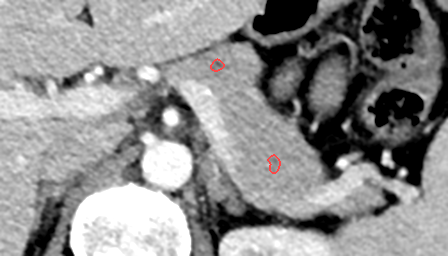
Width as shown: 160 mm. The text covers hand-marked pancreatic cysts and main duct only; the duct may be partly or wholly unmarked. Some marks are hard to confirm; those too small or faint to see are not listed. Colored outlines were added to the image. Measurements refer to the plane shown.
Portal venous CT of the pancreas, axial slice, 3 mm slab, field of view limited to the pancreatic region, soft-tissue window.
The red outline marks the main pancreatic duct. No pancreatic cyst is seen on this slice. The main pancreatic duct meets this plane in two places, about 3 mm wide.